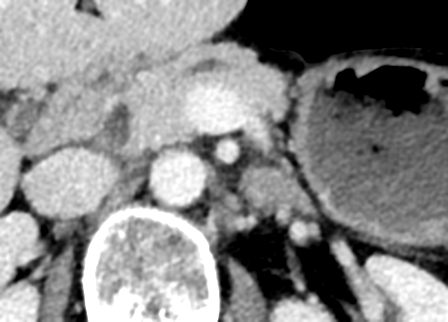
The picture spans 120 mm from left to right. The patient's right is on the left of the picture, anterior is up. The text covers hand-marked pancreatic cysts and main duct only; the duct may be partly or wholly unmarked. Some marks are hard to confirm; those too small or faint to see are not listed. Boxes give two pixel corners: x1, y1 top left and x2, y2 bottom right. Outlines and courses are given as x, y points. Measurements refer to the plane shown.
Abdominal CT after intravenous contrast, axial image, 3 mm thick, field of view limited to the pancreatic region, soft-tissue window.
Findings: This slice does not pass through a cyst. A 10 mm stretch of the main pancreatic duct lies in the plane, about 3 mm wide. The main duct runs through 194,69 214,63.
Summary: Main pancreatic duct up to about 3 mm in this view.